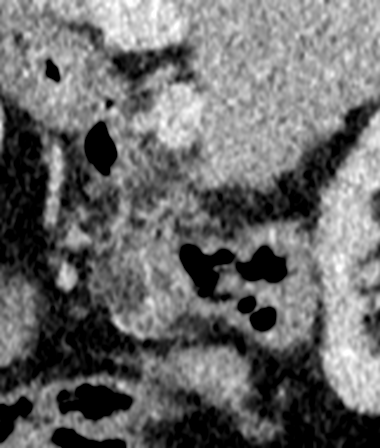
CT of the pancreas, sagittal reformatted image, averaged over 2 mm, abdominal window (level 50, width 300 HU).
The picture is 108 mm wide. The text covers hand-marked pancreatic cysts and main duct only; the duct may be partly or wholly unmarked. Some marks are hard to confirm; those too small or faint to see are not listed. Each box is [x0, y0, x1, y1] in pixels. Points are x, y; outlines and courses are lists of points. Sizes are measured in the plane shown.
FINDINGS: Pancreatic cyst, about 18 by 12 mm in this plane. Its attenuation is about 5 HU. Cyst: [92, 259, 146, 314].
Impression: Pancreatic cyst.